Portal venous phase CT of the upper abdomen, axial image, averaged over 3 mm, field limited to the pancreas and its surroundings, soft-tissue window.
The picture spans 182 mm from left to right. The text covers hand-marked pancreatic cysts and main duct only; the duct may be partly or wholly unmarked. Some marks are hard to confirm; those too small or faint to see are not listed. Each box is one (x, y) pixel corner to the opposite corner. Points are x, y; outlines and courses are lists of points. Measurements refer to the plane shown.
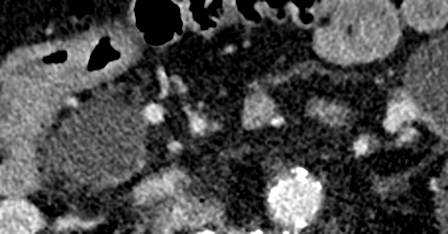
FINDINGS: There is a pancreatic cyst, measuring about 39 x 29 mm on this slice. Its attenuation is about 0 HU. Cyst at (52, 105) to (143, 183).
Conclusion: Pancreatic cyst.